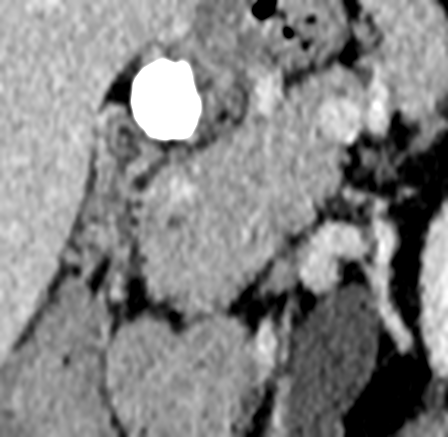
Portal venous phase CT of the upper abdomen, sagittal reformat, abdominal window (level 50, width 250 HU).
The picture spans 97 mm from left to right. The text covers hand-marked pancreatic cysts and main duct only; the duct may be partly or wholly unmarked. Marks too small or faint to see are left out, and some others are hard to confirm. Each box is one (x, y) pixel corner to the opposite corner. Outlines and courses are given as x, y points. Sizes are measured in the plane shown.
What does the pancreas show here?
This plane shows a cystic lesion in the pancreas, about 4 mm. Cyst: (174, 221).